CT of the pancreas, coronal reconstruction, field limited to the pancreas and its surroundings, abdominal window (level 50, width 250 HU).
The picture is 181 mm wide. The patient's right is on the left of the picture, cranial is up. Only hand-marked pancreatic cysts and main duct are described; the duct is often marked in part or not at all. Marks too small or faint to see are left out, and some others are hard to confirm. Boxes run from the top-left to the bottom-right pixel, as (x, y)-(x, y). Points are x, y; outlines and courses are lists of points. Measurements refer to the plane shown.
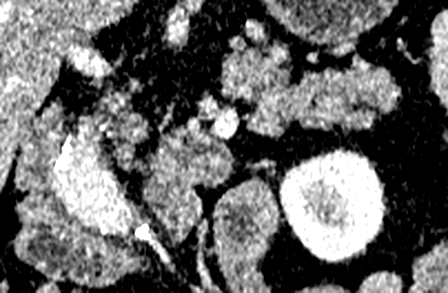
This plane shows a cystic lesion in the pancreas, about 5 mm. Cyst at (310, 98)-(316, 110).